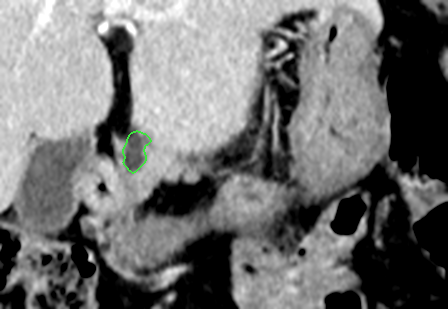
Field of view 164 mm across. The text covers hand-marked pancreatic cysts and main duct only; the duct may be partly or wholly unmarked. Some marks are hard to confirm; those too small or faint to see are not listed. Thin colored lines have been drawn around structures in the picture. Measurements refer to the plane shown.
Portal venous CT of the pancreas, coronal reformatted image, 3 mm thick, field limited to the pancreas and its surroundings, soft-tissue window.
Findings: The structure outlined in green is a cystic lesion of the pancreas. Pancreatic cystic lesion, about 15 by 8 mm in this plane. Its attenuation is about 15 HU.
Summary: 15 mm cystic lesion in the pancreas.